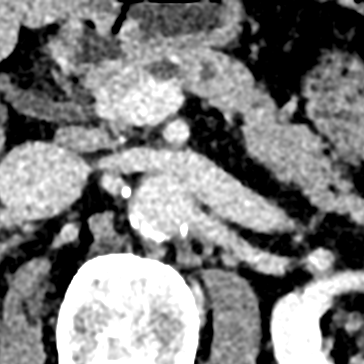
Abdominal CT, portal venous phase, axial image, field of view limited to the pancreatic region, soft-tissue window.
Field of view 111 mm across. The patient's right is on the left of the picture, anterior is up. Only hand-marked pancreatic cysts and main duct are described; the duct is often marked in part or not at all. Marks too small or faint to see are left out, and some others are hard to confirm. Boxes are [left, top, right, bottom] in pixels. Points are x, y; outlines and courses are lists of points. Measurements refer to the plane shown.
{"cysts": "This slice shows a cyst in the pancreas, about 6 x 5 mm.", "main duct": "The main duct crosses this plane, about 5 mm in caliber.", "position": "Cyst: [200, 63, 214, 80]. Main duct: (164, 68).", "impression": "Cyst in the pancreas. Main duct up to about 5 mm wide where seen."}